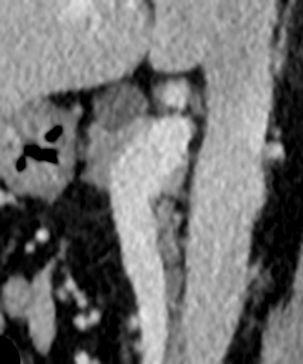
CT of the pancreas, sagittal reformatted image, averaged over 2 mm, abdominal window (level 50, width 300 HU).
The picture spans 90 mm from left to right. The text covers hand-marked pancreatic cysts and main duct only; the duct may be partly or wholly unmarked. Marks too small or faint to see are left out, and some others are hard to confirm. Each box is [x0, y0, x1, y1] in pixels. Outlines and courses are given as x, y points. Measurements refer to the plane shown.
Description: Pancreatic cystic lesion, about 17 x 14 mm in this plane. Its attenuation is about 15 HU. Outline of the cyst: 116,81 133,82 143,93 144,102 137,116 126,123 115,134 111,134 104,127 95,111 95,107 97,96 104,93 108,87.
Conclusion: 17 mm cystic lesion in the pancreas.